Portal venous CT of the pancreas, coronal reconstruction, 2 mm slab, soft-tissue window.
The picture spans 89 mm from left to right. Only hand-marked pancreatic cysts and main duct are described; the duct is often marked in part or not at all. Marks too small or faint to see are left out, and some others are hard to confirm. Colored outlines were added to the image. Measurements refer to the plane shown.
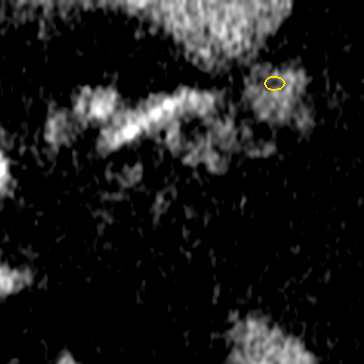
FINDINGS: The structure outlined in yellow is a cystic lesion of the pancreas. This plane shows a cystic lesion in the pancreas, about 4 mm.
IMPRESSION: Pancreatic cystic lesion.